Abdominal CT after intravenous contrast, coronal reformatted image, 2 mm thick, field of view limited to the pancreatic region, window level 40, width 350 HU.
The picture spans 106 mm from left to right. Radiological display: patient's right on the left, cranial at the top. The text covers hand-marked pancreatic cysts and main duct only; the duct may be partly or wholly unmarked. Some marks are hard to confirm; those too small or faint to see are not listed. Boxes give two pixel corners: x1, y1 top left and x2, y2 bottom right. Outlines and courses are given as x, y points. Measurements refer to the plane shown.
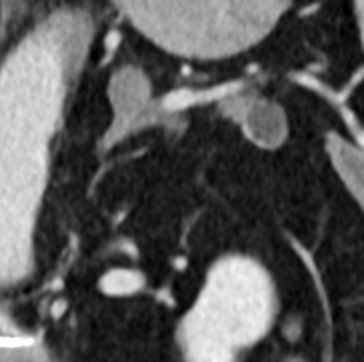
{"cysts": "There is a pancreatic cyst, measuring about 1.4 x 1.1 cm on this plane.", "measurements": "Its attenuation is about 5 HU.", "position": "Outline of the cyst: 253,100 263,102 273,101 278,103 283,109 285,121 272,143 269,144 259,138 255,138 247,123 247,108.", "impression": "Pancreatic cyst, up to 14 mm."}